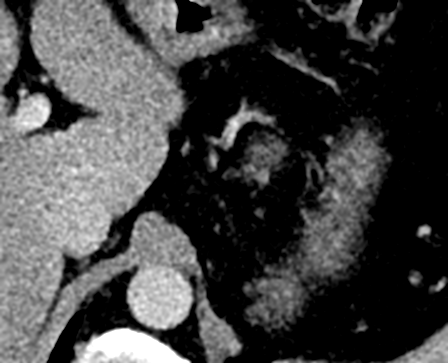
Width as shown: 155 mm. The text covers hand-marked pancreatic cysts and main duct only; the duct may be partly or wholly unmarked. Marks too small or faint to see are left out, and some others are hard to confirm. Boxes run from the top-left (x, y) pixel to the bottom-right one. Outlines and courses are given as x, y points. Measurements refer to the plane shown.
Abdominal CT, portal venous phase, axial slice, 3 mm slab, field of view limited to the pancreatic region, window level 50, width 250 HU.
A cystic lesion is seen in the pancreas; it measures about 12 x 7 mm here. Position of the cyst: (251, 142) to (284, 170).